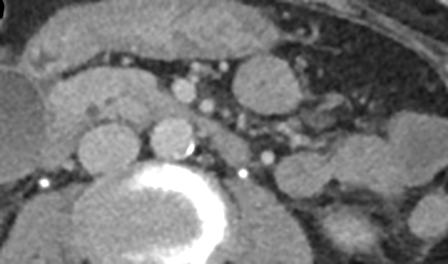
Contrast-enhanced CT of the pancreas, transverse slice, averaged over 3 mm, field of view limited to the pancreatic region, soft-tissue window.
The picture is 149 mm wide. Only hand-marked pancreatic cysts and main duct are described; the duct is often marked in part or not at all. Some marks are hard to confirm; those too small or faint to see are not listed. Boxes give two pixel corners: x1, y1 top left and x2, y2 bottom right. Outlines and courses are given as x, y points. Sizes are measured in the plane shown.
Description: The main pancreatic duct is cut across, about 3 mm wide. Main duct: (110, 100).
Summary: Main pancreatic duct up to about 3 mm in this view.